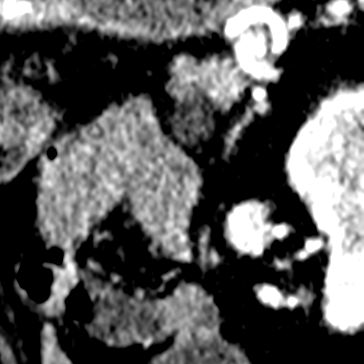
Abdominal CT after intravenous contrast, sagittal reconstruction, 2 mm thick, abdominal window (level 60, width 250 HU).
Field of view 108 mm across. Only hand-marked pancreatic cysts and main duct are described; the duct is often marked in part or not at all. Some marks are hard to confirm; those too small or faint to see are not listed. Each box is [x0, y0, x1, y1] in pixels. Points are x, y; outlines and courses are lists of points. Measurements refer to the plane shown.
There is a pancreatic cystic lesion, measuring about 18 by 15 mm on this plane. Its attenuation is about 10 HU. The edge of the cyst runs through 199,94 206,97 208,105 216,117 216,120 209,142 197,153 181,136 172,131 167,115 175,107 191,102.